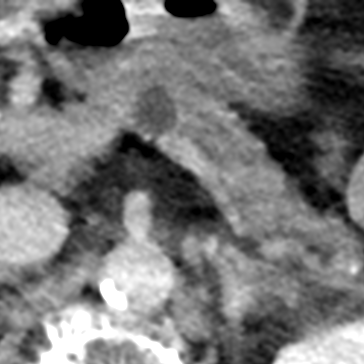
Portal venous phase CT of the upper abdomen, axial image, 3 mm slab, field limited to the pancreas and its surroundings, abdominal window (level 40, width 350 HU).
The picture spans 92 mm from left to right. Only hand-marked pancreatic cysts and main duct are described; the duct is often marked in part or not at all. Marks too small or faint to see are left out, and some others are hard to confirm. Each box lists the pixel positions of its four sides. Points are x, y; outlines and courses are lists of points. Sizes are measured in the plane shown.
Pancreatic cyst, about 13 by 11 mm in this plane. Its attenuation is about -15 HU. The main duct is cut in two separate segments on this slice, about 4 mm wide. Cyst at left=134, top=84, right=176, bottom=135. The first duct segment runs through (187, 105) (222, 130). Second duct segment at (243, 159).